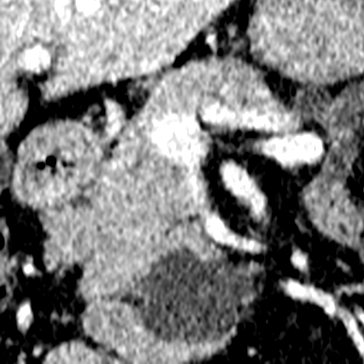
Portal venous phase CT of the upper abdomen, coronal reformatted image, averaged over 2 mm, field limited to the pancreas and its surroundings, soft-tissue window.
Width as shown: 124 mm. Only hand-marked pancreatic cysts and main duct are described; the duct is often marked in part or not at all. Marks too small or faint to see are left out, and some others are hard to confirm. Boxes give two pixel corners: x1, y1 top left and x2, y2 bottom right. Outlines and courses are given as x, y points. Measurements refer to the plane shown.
Findings: This plane shows a cyst in the pancreas, about 42 x 32 mm. It measures about 10 HU. Cyst at x1=135 y1=249 x2=256 y2=342.
Conclusion: Cyst in the pancreas.